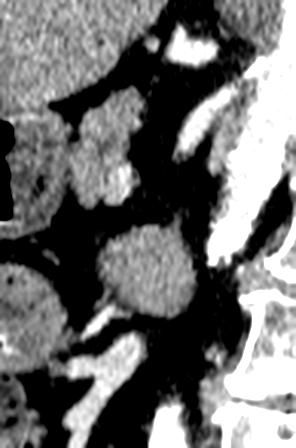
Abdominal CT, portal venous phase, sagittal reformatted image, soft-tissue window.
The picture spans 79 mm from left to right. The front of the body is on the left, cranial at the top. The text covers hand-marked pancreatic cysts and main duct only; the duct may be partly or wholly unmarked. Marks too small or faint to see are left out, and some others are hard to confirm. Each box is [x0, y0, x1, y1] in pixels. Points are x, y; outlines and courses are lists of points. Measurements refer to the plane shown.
This plane does not pass through a cyst. The main pancreatic duct is cut across, about 2 mm wide. Main duct: (105, 146).